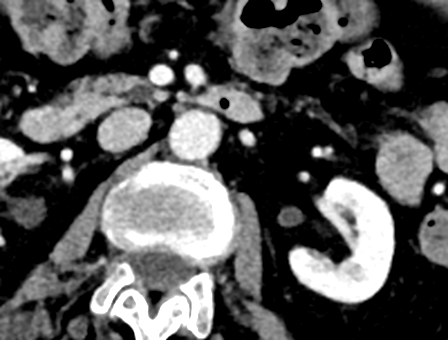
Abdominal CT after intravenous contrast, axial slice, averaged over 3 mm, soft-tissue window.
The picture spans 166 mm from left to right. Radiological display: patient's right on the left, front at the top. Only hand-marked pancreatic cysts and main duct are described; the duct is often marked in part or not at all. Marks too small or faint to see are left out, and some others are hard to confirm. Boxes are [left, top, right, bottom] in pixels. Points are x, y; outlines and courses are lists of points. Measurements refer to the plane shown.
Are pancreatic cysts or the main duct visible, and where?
A cyst is seen in the pancreas; it measures about 9 x 6 mm here. It measures about 10 HU. Position of the cyst: [129, 85, 152, 100].